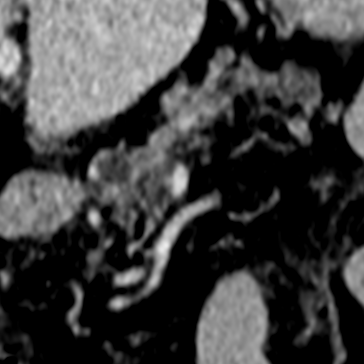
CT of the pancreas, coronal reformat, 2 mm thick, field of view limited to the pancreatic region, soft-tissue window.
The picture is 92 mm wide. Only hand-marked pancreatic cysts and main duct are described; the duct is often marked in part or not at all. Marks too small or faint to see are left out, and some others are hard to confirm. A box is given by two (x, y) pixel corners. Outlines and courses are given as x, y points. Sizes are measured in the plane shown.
Description: This plane shows two cystic lesions in the pancreas. They are listed from left to right on the picture. The first measures about 19 x 9 mm. The second is about 7 by 6 mm. The attenuation of the first is about 0 HU. Outline of the first cyst: (115, 153) (125, 153) (129, 156) (134, 174) (148, 173) (155, 176) (159, 181) (162, 197) (149, 204) (128, 203) (115, 185) (102, 182) (98, 175) (98, 163). Position of the second cyst: (290, 75)-(318, 97).
Summary: Two pancreatic cysts in this view.